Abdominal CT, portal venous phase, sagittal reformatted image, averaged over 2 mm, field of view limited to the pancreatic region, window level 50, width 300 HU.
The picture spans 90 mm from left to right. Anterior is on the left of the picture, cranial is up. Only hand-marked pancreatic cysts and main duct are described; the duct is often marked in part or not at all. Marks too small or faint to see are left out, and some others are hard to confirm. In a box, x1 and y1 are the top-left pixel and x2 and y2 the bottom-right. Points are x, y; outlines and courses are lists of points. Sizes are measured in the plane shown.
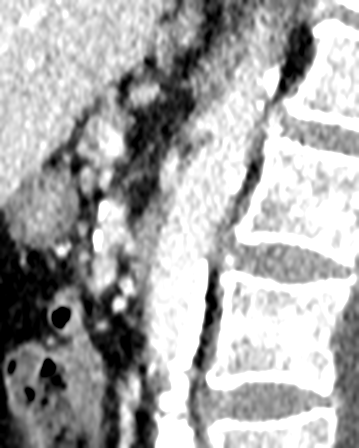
Description: This plane does not pass through a cyst. The main pancreatic duct is cut across, about 3 mm wide. Position of the main duct: (93, 145).
IMPRESSION: Main duct up to about 3 mm wide where seen.